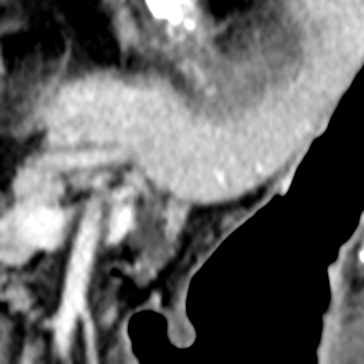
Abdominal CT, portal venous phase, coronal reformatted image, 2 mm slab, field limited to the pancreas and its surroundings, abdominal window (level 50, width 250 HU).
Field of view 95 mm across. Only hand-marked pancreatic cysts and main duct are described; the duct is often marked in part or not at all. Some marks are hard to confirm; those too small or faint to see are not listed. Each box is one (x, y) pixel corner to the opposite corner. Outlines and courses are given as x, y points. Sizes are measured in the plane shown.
Findings: There is a pancreatic cystic lesion, measuring about 1.7 x 1.0 cm on this plane. Its attenuation is about 10 HU. Outline of the cyst: 140,196 143,196 149,202 150,216 165,234 167,251 164,256 150,259 141,248 131,247 128,243 127,235 135,224 136,201.
Impression: Cystic lesion in the pancreas.